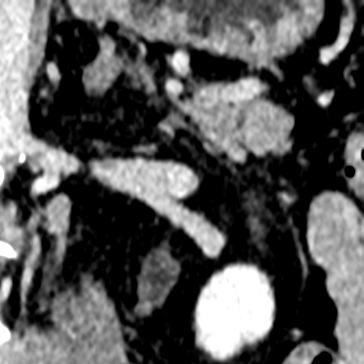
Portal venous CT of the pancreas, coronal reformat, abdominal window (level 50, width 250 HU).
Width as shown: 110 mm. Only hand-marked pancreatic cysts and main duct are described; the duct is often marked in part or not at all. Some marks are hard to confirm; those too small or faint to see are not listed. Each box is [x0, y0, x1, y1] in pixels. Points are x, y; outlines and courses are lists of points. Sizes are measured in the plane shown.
Description: Pancreatic cyst, about 4 mm in this plane. Position of the cyst: (240, 122).
IMPRESSION: Pancreatic cyst, up to 4 mm.